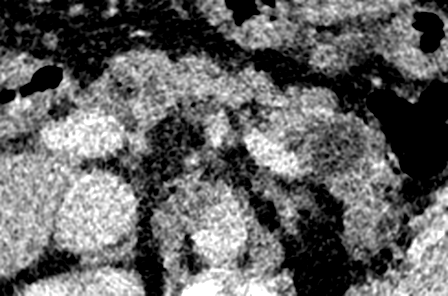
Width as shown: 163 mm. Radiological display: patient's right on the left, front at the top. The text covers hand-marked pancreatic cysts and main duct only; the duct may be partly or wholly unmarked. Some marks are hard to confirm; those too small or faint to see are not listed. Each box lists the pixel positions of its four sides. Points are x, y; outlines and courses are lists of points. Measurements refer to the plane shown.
Abdominal CT after intravenous contrast, transverse slice, abdominal window (level 50, width 250 HU).
There are four pancreatic cystic lesions in view. They are listed from left to right on the picture. The first is about 12 x 10 mm. The second is about 3 mm. The third measures about 30 by 21 mm. The fourth is about 7 by 6 mm. The attenuation of the first is about 0 HU. The third measures about 0 HU. First cyst: left=107, top=74, right=138, bottom=100. Second cyst at (193, 105). Position of the third cyst: left=287, top=120, right=366, bottom=177. Fourth cyst: left=377, top=214, right=394, bottom=230.